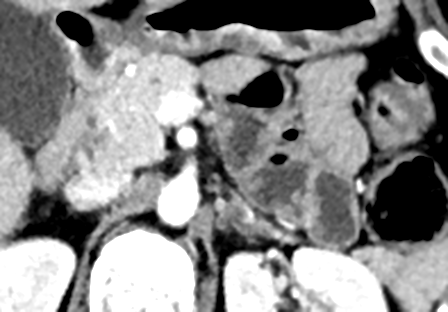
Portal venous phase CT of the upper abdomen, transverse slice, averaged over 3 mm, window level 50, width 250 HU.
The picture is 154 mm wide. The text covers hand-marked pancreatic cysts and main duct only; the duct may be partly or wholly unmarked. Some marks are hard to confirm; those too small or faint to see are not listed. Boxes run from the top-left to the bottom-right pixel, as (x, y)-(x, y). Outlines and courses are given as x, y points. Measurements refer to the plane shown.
On this image: No pancreatic cyst is seen on this slice. The main pancreatic duct is cut across, about 3 mm wide. Main duct at (153, 81).
IMPRESSION: Main pancreatic duct up to about 3 mm in this view.